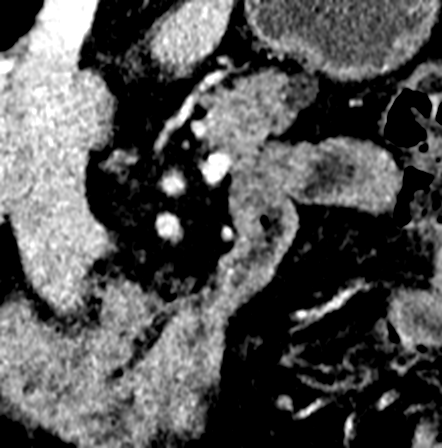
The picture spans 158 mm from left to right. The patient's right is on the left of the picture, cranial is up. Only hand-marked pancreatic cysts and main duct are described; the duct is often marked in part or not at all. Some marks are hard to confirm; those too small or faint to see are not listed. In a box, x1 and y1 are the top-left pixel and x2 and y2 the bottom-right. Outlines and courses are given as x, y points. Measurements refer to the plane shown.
Contrast-enhanced CT of the pancreas, coronal reformatted image, averaged over 2 mm, field limited to the pancreas and its surroundings, soft-tissue window.
Findings: Pancreatic cyst, about 15 by 11 mm in this plane. Its attenuation is about 0 HU. The main duct crosses this plane, about 2 mm in caliber. Outline of the cyst: 304,71 314,76 318,91 310,100 305,102 301,101 296,105 295,108 291,108 285,103 289,81 297,73. Main duct at (241, 125).
Impression: Pancreatic cyst, up to 15 mm. Main pancreatic duct up to about 2 mm in this view.